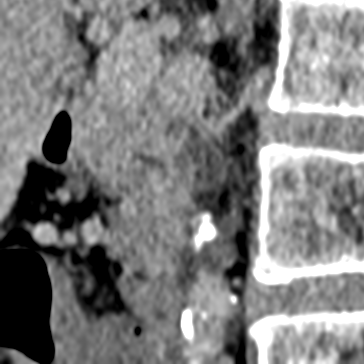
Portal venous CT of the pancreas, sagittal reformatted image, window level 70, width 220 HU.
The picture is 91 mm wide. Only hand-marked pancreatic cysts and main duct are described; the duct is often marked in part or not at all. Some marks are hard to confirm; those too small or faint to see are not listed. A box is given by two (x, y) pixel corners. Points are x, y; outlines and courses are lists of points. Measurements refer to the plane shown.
On this image: This plane shows a cyst in the pancreas, about 3 mm. Cyst: (139, 275).
IMPRESSION: Cyst in the pancreas.